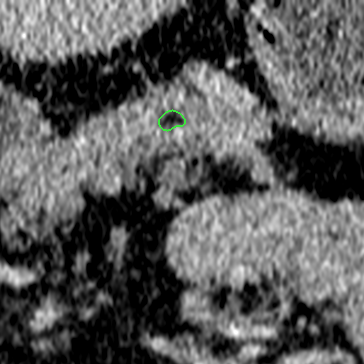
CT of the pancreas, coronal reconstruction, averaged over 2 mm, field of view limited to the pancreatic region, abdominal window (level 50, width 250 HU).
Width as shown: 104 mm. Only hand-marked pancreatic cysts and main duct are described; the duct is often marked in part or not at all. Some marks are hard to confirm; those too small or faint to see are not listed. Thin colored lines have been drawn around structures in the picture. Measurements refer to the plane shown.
On this image: The green outline marks a pancreatic cyst. There is a pancreatic cyst, measuring about 7 x 5 mm on this plane.
Summary: 7 mm cyst in the pancreas.